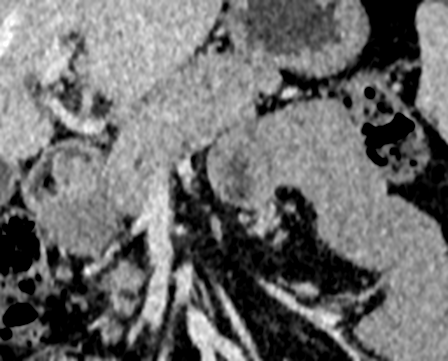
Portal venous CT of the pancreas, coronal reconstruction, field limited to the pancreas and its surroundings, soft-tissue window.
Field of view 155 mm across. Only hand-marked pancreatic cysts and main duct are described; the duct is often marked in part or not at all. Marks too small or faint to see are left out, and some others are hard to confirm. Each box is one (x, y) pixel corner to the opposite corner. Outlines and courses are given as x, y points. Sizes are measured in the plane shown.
Findings: This plane does not pass through a cyst. The main duct crosses this plane, about 2 mm in diameter. Main duct: (137, 163).
IMPRESSION: Main pancreatic duct up to about 2 mm in this view.